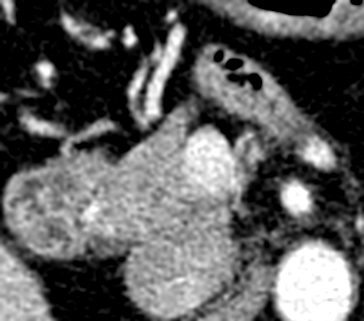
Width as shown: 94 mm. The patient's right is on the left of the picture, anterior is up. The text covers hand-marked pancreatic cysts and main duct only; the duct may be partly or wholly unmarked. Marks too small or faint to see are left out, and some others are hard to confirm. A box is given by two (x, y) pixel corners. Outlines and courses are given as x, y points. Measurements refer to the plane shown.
Contrast-enhanced CT of the pancreas, axial image, averaged over 3 mm, field limited to the pancreas and its surroundings, abdominal window (level 50, width 300 HU).
A cyst is seen in the pancreas; it measures about 4 mm here. Position of the cyst: (159, 192).